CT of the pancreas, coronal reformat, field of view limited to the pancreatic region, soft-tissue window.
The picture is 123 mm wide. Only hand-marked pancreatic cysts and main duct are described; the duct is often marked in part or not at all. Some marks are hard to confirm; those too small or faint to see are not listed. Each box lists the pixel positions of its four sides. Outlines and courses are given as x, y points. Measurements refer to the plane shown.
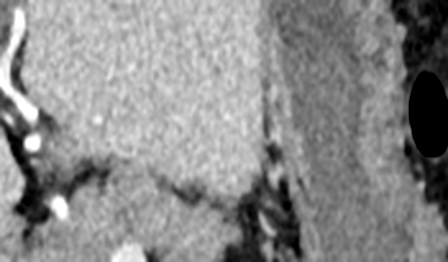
This plane does not pass through a cyst. An 8 mm stretch of the main pancreatic duct lies in the plane, about 2 mm in diameter. The main duct runs through (119, 214) (135, 207).